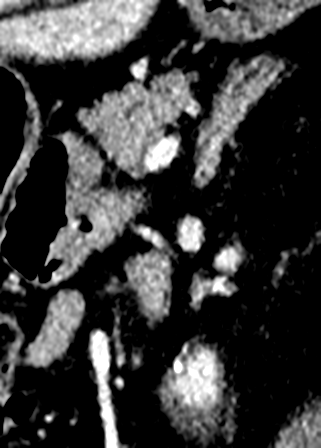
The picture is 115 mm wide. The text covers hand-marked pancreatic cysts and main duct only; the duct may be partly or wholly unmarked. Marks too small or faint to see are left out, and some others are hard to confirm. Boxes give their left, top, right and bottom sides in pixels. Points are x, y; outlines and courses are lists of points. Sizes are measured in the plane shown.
Portal venous CT of the pancreas, sagittal reconstruction, 2 mm thick, soft-tissue window.
Description: No pancreatic cyst is seen on this plane. The main duct can be followed for about 9 mm on this plane, about 3 mm wide. Course of the main duct: (128, 112) (132, 126).
Impression: Main pancreatic duct up to about 3 mm in this view.